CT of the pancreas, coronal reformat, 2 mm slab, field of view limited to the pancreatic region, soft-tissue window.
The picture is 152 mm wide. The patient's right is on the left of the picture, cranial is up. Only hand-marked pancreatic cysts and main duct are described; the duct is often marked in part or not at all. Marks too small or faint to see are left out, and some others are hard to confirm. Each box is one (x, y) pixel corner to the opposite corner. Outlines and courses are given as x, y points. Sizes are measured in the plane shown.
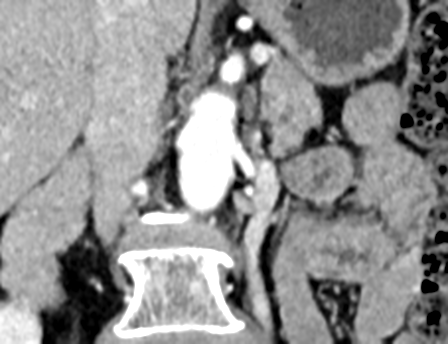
The main duct crosses this plane, about 3 mm wide. Position of the main duct: (283, 118).